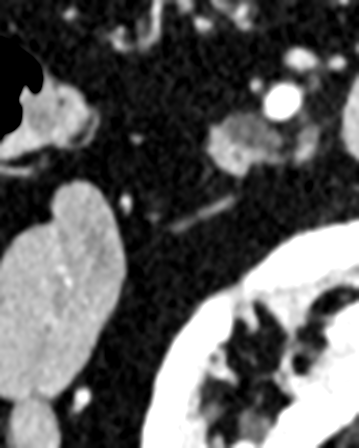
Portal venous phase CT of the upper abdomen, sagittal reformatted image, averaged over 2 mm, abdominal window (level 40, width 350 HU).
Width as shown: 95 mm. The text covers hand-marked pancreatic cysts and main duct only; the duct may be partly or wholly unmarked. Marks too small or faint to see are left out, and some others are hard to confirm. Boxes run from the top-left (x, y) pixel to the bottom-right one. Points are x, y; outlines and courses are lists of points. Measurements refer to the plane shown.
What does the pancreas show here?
Pancreatic cyst, about 15 by 10 mm in this plane. Its attenuation is about 15 HU. Position of the cyst: (225, 104) to (276, 150).